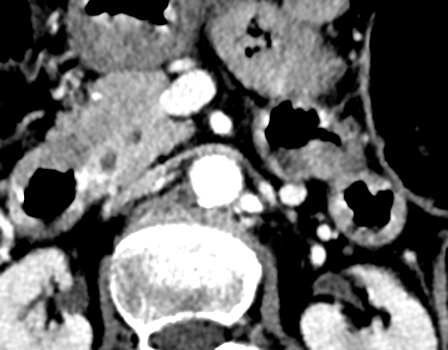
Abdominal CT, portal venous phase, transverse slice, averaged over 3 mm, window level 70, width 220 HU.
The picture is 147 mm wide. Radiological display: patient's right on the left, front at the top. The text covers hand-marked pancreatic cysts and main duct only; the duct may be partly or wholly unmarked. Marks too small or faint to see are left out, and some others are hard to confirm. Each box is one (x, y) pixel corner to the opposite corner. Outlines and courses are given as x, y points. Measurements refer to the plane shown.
- Cysts: This slice does not pass through a cyst.
- Main duct: The main pancreatic duct is cut across, about 3 mm in diameter.
- Position: Position of the main duct: (136, 135).
- Impression: Main duct up to about 3 mm wide where seen.